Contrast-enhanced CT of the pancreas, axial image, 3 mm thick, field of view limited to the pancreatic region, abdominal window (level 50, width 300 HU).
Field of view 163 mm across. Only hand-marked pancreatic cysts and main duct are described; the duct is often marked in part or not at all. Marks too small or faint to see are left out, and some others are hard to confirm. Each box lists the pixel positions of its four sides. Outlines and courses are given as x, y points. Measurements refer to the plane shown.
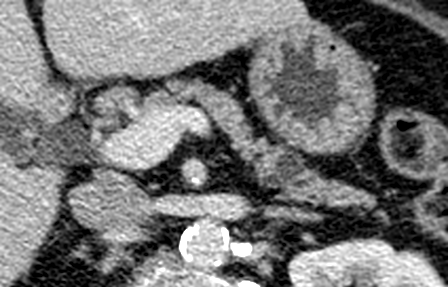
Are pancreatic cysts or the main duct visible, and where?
There is a pancreatic cyst, measuring about 12 by 11 mm on this slice. Its attenuation is about 10 HU. The edge of the cyst runs through (285, 153) (293, 154) (304, 169) (303, 173) (291, 183) (284, 183) (279, 180) (275, 172) (274, 163) (281, 154).